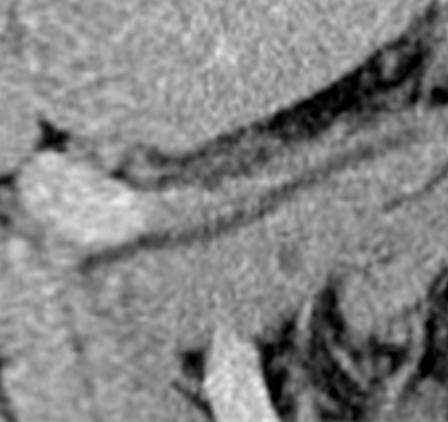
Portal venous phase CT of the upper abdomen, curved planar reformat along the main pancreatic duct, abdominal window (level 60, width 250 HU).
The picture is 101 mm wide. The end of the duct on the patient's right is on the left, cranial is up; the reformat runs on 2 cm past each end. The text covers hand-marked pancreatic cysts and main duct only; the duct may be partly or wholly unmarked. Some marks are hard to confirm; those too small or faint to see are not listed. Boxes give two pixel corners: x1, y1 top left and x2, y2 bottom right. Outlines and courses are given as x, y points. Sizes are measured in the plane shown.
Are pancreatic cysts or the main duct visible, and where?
This reformat shows a cyst in the pancreas, about 6 x 4 mm. On the reformat it is in the middle third, caudal to the duct. It lies about 9 mm from the main duct. The longest visible stretch of the main duct spans about 75 mm, with one further segment on this reformat; it is about 3 mm wide. Cyst: x1=280 y1=250 x2=299 y2=271. The first duct segment runs through 85,268 141,244 204,236 260,210 313,176 368,152. The second duct segment runs through 390,143 411,136.